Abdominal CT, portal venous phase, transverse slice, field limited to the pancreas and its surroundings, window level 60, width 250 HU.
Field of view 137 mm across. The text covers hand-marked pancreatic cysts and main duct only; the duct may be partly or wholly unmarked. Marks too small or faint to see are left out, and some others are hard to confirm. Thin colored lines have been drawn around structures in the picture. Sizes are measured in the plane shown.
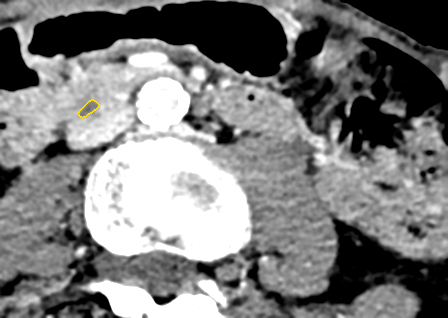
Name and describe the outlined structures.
The yellow outline marks the main pancreatic duct. No pancreatic cyst is seen on this slice. The main pancreatic duct is cut across, about 3 mm in caliber.